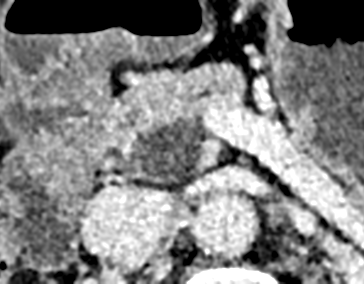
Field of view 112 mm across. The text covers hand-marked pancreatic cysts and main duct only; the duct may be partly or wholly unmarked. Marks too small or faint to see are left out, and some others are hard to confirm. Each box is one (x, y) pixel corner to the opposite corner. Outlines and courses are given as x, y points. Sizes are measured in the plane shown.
Contrast-enhanced CT of the pancreas, axial slice, window level 50, width 300 HU.
This slice shows two cysts in the pancreas. From left to right on the picture: The first is about 3 mm. The second is about 24 by 18 mm. The attenuation of the second is about 15 HU; the surrounding tissue measures about 110 HU. The second lies about 6 mm from the main duct. The main duct crosses this plane, about 3 mm wide. First cyst at (154, 104). Second cyst at (133, 118) to (203, 179). Main duct: (205, 92).